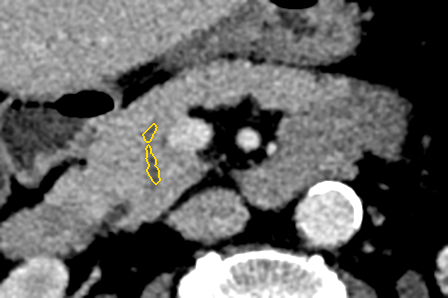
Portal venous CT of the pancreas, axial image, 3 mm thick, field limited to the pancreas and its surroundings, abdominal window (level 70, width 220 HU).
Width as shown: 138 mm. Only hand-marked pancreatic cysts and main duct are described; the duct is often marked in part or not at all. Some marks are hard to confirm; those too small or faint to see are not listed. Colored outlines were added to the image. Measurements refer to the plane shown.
{"outlines": "The structure outlined in yellow is the main pancreatic duct.", "cysts": "This slice does not pass through a cyst.", "main duct": "The main pancreatic duct meets this plane in two places, about 3 mm in diameter.", "impression": "Main duct up to about 3 mm wide where seen."}